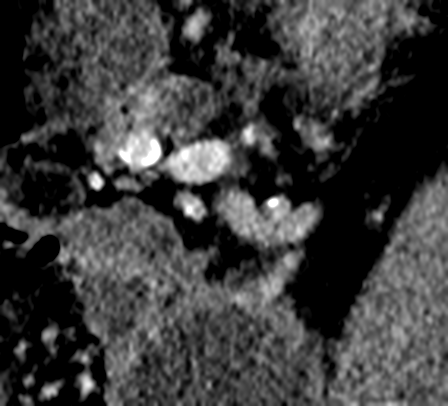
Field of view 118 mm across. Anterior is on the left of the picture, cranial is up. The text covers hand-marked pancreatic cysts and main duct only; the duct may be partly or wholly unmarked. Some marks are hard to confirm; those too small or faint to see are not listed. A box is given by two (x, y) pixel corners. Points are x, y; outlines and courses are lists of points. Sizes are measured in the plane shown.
Abdominal CT, portal venous phase, sagittal reformatted image, averaged over 2 mm, field limited to the pancreas and its surroundings, window level 70, width 220 HU.
A cystic lesion is seen in the pancreas; it measures about 18 by 14 mm here. It measures about 25 HU. Position of the cyst: (153, 77)-(216, 134).